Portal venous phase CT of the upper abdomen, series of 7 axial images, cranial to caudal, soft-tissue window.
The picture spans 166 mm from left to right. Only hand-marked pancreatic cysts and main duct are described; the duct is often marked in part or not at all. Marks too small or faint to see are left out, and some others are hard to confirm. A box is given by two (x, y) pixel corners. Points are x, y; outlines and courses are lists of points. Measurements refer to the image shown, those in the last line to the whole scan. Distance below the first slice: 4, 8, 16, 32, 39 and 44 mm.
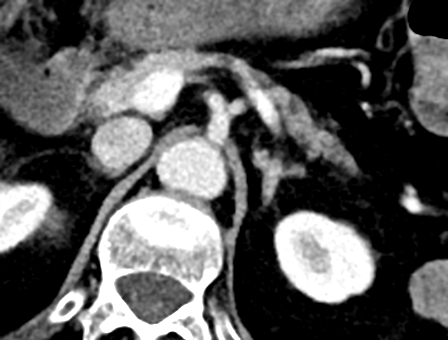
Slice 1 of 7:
This slice shows a cystic lesion in the pancreas, about 5 mm. Cyst: (123, 57)-(131, 69).
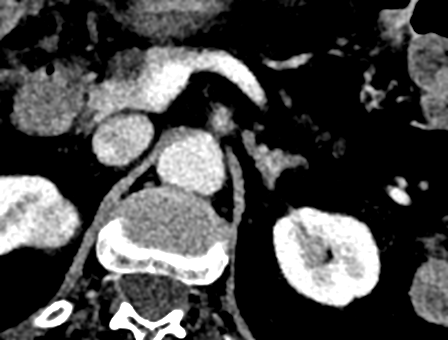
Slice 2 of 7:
There is a pancreatic cystic lesion, measuring about 17 by 12 mm on this slice. Cyst at (106, 47)-(145, 80).
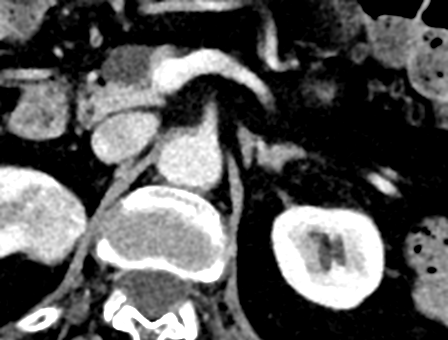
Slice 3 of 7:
There is a pancreatic cystic lesion, measuring about 21 by 16 mm on this slice. Position of the cyst: (99, 45)-(149, 85).
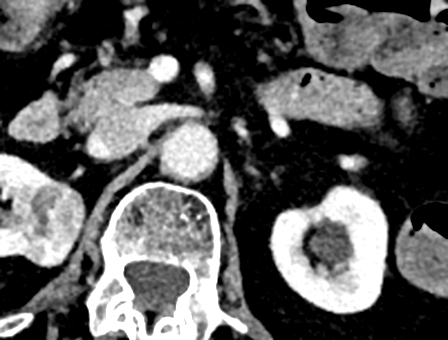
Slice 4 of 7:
A cystic lesion is seen in the pancreas; it measures about 5 mm here. Cyst: (140, 62).
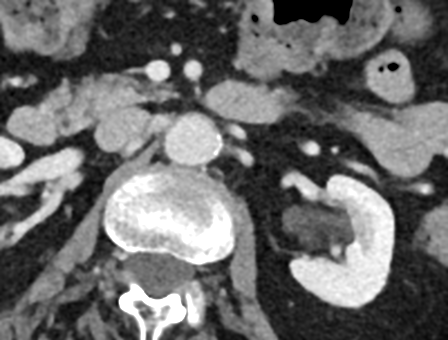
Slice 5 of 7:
There is a pancreatic cystic lesion, measuring about 4 mm on this slice. Cyst: (141, 90).
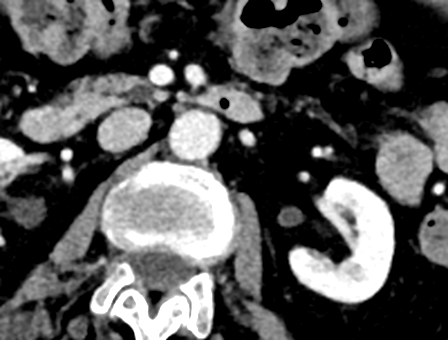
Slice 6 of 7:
A cystic lesion is seen in the pancreas; it measures about 9 x 6 mm here. Position of the cyst: (129, 85)-(152, 100).
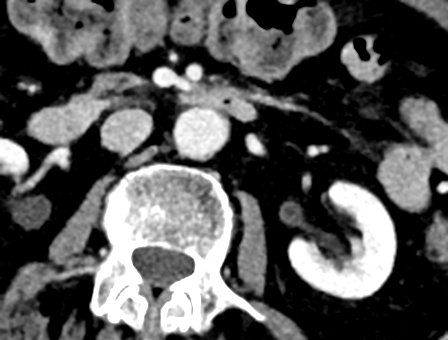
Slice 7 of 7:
Pancreatic cystic lesion, about 5 mm in this plane. Cyst: (141, 90).
Impression: Two pancreatic cysts; the largest measures up to 22 mm.